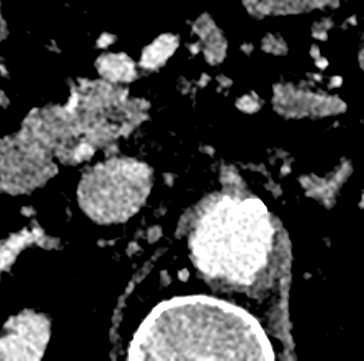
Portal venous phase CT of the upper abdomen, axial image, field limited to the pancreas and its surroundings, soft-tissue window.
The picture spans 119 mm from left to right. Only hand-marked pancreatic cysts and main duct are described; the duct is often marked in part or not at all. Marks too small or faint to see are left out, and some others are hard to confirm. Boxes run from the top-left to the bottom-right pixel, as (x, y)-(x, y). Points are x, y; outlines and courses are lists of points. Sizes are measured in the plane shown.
Pancreatic cystic lesion, about 6 by 4 mm in this plane. Cyst: (108, 107)-(121, 123).